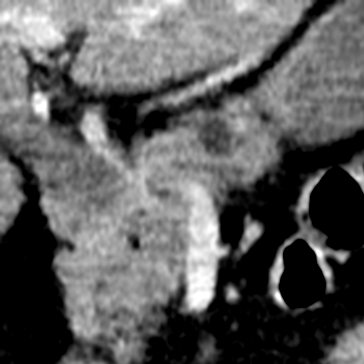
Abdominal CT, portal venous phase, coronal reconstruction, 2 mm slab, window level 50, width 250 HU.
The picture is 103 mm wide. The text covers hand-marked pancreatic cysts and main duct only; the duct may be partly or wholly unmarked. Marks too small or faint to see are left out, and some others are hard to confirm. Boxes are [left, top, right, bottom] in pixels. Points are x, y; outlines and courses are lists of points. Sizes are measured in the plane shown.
Description: A cystic lesion is seen in the pancreas; it measures about 12 by 9 mm here. Its attenuation is about -5 HU; the surrounding tissue measures about 55 HU. Outline of the cyst: 209,117 219,119 230,132 231,136 228,150 225,155 222,156 207,150 198,137 197,133 199,128.
Summary: Cystic lesion in the pancreas.